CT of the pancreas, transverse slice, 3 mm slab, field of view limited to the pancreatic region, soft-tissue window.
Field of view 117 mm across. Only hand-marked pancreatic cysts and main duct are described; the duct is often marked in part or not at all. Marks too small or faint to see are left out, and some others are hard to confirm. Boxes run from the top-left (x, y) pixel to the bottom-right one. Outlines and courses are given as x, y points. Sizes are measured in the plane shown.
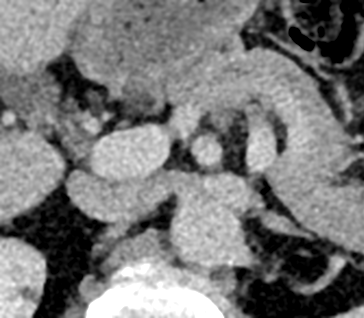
There is a pancreatic cyst, measuring about 11 by 7 mm on this slice. It measures about 10 HU. The main pancreatic duct runs in this plane for about 9 mm, about 2 mm in diameter. Position of the cyst: (122, 93) to (154, 115). The main duct runs through 228,68 245,72.